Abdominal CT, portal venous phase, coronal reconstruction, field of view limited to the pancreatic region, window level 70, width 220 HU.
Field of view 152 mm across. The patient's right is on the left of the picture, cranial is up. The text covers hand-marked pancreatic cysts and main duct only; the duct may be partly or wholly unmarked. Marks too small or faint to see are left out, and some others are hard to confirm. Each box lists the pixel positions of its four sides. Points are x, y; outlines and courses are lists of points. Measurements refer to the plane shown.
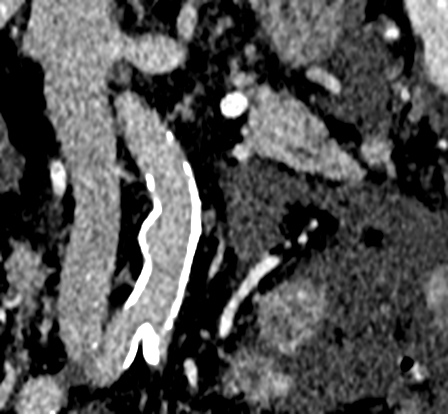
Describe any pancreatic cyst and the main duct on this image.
No pancreatic cyst is seen on this plane. The main duct can be followed for about 13 mm on this plane, about 3 mm in diameter. The main duct runs through (291, 149) (316, 157).